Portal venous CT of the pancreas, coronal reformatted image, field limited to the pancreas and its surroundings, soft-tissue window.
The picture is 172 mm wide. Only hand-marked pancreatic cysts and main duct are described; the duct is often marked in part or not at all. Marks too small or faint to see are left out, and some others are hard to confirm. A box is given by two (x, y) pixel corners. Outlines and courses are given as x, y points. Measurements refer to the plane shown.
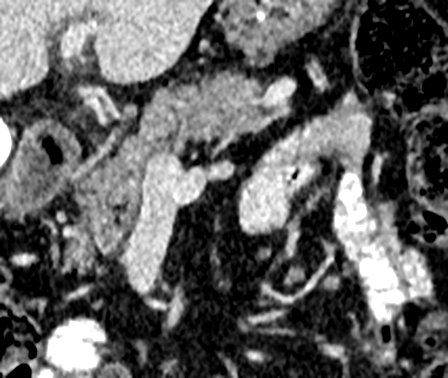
Findings: No pancreatic cyst is seen on this plane. The main duct crosses this plane, about 2 mm wide. Main duct: (129, 174).
IMPRESSION: Main pancreatic duct up to about 2 mm in this view.